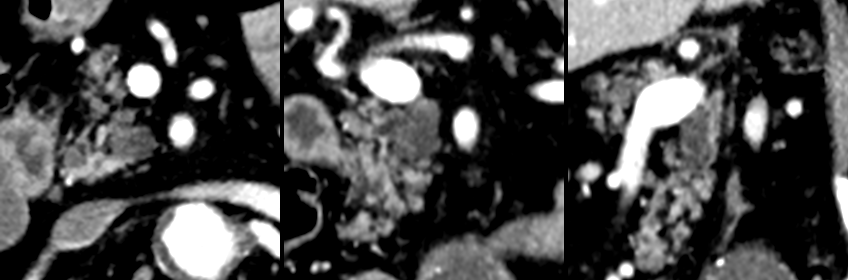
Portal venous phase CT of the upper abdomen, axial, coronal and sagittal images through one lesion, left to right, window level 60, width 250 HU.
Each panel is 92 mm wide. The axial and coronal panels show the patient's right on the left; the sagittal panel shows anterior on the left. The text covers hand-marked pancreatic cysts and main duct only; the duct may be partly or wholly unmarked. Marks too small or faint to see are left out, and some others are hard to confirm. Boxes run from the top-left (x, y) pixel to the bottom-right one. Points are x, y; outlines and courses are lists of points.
- Lesion: All three panels show a cyst in the pancreas. On these planes it measures about 14 mm transverse, 10 mm anteroposterior and 18 mm craniocaudal. Its volume is about 1.2 mL.
- Measurements: It measures about 20 HU.
- Position: The edge of the cyst on the axial panel runs through 136,128 144,128 150,134 152,139 150,153 143,157 121,155 114,147 115,135 119,130. Outline of the cyst on the coronal panel: 426,111 432,111 434,114 435,126 433,134 436,139 437,148 435,152 420,164 413,164 407,159 401,157 397,152 396,148 399,140 399,133 406,127 410,114. Outline of the cyst on the sagittal panel: 702,118 704,118 706,122 706,140 711,149 705,161 705,170 698,172 689,170 687,167 683,155 683,131 689,122.
- Impression: Pancreatic cyst, up to 18 mm.